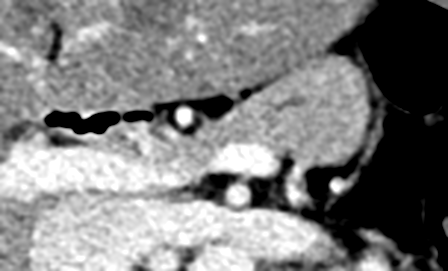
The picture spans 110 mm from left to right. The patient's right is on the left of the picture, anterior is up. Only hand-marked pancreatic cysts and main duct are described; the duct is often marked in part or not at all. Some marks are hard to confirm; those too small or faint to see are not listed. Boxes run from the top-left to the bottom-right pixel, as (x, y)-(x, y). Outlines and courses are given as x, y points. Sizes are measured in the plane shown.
Contrast-enhanced CT of the pancreas, transverse slice, 3 mm thick, field limited to the pancreas and its surroundings, soft-tissue window.
No pancreatic cyst is seen on this slice. The main pancreatic duct runs in this plane for about 8 mm, about 2 mm wide. The main duct runs through (279, 106) (300, 101).